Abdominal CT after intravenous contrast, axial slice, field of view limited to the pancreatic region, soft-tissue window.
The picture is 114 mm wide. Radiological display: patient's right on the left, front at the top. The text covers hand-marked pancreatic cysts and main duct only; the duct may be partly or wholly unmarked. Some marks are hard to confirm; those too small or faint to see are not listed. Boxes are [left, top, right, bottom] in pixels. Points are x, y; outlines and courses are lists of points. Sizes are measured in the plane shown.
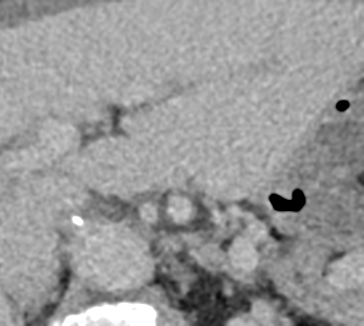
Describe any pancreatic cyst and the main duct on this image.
This slice shows a cystic lesion in the pancreas, about 4 mm. Position of the cyst: (284, 250).